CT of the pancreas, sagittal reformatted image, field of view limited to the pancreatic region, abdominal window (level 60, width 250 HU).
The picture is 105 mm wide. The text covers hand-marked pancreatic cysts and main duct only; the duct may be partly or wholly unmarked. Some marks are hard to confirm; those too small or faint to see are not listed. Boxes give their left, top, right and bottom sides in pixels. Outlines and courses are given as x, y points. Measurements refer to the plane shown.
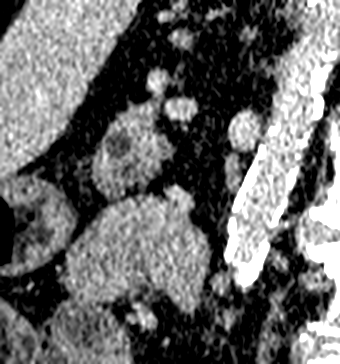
{"cysts": "There is a pancreatic cystic lesion, measuring about 14 x 8 mm on this plane.", "measurements": "It measures about 10 HU.", "position": "Cyst: left=108, top=128, right=134, bottom=174.", "impression": "Pancreatic cystic lesion."}